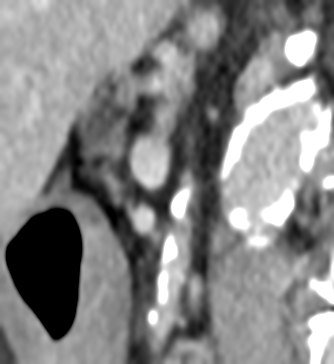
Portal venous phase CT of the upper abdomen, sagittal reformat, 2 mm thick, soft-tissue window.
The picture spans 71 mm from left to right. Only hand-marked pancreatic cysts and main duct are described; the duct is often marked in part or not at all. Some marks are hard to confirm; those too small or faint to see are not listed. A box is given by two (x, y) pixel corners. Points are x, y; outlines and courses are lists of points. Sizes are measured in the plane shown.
A cyst is seen in the pancreas; it measures about 8 x 6 mm here. Position of the cyst: (83, 109)-(108, 144).